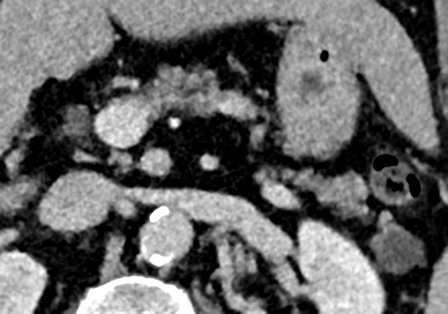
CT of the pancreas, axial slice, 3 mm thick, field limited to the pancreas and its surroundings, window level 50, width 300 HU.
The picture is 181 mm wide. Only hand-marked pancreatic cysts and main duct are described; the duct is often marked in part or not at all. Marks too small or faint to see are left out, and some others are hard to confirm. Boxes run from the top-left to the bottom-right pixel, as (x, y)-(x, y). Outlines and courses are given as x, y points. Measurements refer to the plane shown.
A cystic lesion is seen in the pancreas; it measures about 20 by 17 mm here. It measures about 5 HU. Cyst at (378, 230)-(423, 271).